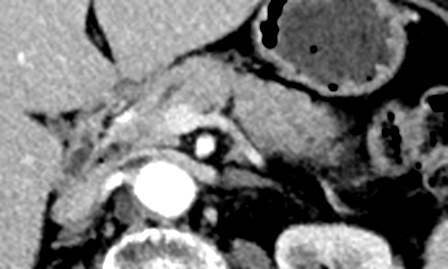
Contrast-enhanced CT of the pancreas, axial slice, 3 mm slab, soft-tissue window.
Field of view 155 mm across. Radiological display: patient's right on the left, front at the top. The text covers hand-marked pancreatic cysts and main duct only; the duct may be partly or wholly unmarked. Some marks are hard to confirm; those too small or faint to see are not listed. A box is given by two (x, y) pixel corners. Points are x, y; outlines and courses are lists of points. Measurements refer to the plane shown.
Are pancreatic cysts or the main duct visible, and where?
No pancreatic cyst is seen on this slice. A 10 mm stretch of the main pancreatic duct lies in the plane, about 3 mm wide. The main duct runs through (165, 97) (177, 85).